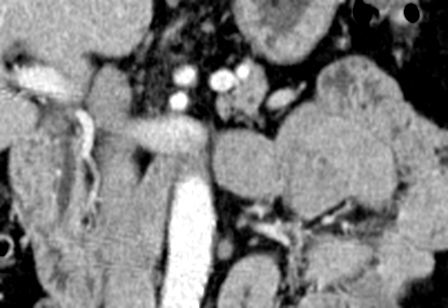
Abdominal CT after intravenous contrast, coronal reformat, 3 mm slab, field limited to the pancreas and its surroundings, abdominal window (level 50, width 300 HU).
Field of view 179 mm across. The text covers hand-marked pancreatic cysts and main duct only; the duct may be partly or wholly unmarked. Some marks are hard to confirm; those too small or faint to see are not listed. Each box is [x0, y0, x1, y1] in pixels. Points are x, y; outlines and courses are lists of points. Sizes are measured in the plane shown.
FINDINGS: No pancreatic cyst is seen on this plane. The main pancreatic duct meets this plane in two places, about 3 mm in caliber. The first duct segment runs through 53,227 63,217. Second duct segment at (250, 100).
Impression: Main pancreatic duct up to about 3 mm in this view.